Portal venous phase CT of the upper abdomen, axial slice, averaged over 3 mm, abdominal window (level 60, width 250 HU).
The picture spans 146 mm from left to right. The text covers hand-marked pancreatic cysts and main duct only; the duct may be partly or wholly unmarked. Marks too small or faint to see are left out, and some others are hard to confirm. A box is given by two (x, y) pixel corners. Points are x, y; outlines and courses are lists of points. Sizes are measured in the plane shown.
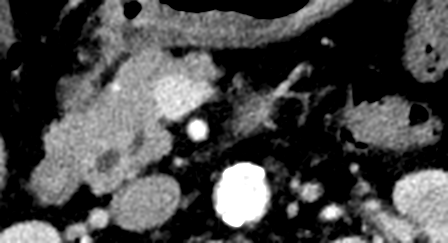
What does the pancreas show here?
The main duct crosses this plane, about 4 mm wide. Main duct at (138, 141).